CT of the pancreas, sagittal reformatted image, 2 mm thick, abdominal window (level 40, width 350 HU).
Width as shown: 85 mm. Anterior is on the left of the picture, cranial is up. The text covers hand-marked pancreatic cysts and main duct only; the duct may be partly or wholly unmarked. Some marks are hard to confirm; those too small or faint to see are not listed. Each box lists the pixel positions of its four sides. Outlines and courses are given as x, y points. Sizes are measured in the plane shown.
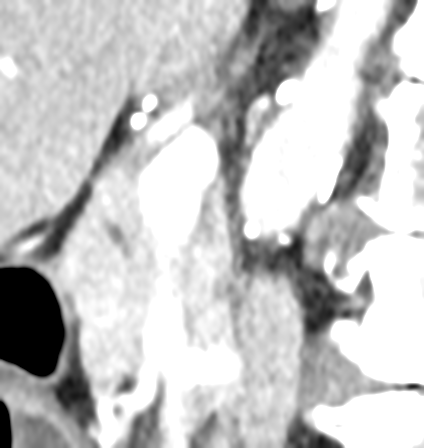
This plane does not pass through a cyst. The main duct crosses this plane, about 2 mm in diameter. Main duct: (114, 229).